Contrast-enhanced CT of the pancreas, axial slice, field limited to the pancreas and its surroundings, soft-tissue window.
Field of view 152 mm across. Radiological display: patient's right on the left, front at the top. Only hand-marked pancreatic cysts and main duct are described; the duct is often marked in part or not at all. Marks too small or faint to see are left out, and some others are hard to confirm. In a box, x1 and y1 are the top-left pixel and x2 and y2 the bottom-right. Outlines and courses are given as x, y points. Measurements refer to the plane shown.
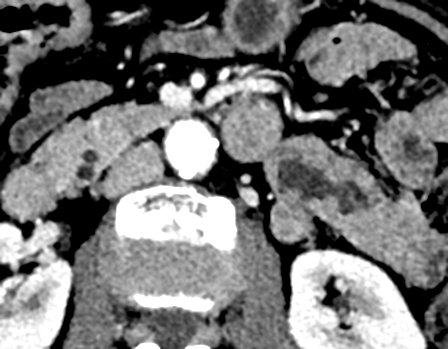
Description: No pancreatic cyst is seen on this slice. The main duct crosses this plane, about 4 mm wide. Main duct at (90, 156).
Conclusion: Main pancreatic duct up to about 4 mm in this view.